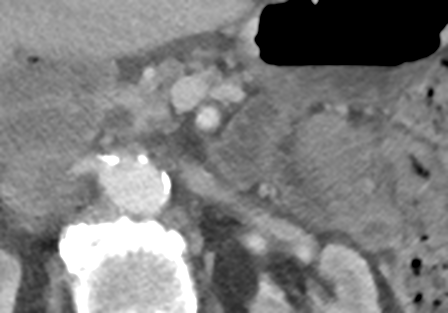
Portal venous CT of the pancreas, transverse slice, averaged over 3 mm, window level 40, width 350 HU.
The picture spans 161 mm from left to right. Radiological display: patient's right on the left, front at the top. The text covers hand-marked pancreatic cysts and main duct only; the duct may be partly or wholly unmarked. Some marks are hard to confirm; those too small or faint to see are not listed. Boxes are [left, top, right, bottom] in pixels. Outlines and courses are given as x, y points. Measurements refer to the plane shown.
FINDINGS: No pancreatic cyst is seen on this slice. The main pancreatic duct is cut across, about 4 mm wide. Main duct at (161, 86).
Impression: Main duct up to about 4 mm wide where seen.